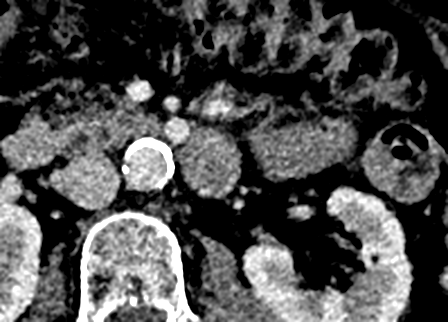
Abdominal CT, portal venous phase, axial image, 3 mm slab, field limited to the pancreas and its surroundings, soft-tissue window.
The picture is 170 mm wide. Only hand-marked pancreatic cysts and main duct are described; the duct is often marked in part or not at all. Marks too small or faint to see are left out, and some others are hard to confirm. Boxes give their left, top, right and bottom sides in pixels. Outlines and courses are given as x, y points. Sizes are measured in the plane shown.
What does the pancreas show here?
This slice does not pass through a cyst. The main pancreatic duct is cut across, about 5 mm wide. Position of the main duct: (103, 134).